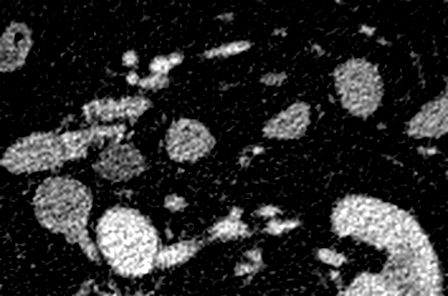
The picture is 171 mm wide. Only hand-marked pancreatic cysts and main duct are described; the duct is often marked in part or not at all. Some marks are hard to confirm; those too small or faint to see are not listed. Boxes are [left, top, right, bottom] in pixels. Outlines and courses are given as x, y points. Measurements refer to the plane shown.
Abdominal CT, portal venous phase, transverse slice, field of view limited to the pancreatic region, window level 50, width 250 HU.
A cyst is seen in the pancreas; it measures about 22 x 16 mm here. Its attenuation is about 5 HU. The edge of the cyst runs through 112,142 134,144 145,155 149,165 148,168 137,177 128,181 109,182 101,177 92,169 92,164 98,157 99,153.